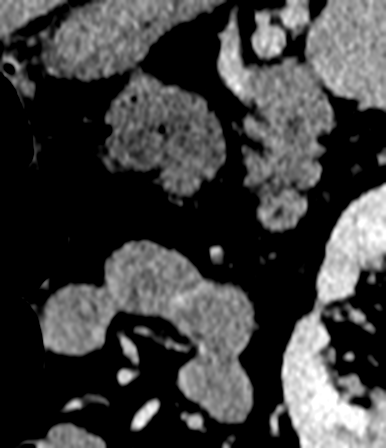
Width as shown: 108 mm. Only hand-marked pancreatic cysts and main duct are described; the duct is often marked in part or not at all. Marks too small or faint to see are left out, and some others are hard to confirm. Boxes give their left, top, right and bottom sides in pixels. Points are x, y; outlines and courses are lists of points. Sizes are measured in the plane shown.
CT of the pancreas, sagittal reconstruction, abdominal window (level 70, width 220 HU).
Description: A cystic lesion is seen in the pancreas; it measures about 4 mm here. Cyst at (277, 214).
IMPRESSION: 4 mm cystic lesion in the pancreas.